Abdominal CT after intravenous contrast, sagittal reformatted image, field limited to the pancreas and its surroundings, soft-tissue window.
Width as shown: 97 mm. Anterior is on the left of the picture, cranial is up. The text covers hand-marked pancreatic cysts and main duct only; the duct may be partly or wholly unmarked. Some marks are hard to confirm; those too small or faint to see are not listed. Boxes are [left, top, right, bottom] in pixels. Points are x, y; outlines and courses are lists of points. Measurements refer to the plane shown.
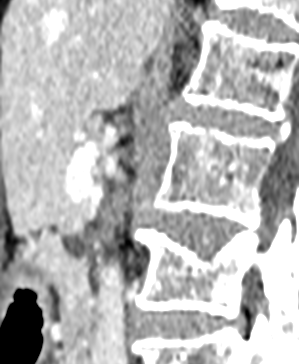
Findings: There is a pancreatic cystic lesion, measuring about 10 x 6 mm on this plane. It measures about 20 HU. The main pancreatic duct is cut across, about 2 mm in diameter. Outline of the cyst: 70,234 78,235 84,245 83,256 79,260 71,256 64,246 62,237. Main duct: (53, 228).
Conclusion: Cystic lesion in the pancreas. Main duct up to about 2 mm wide where seen.